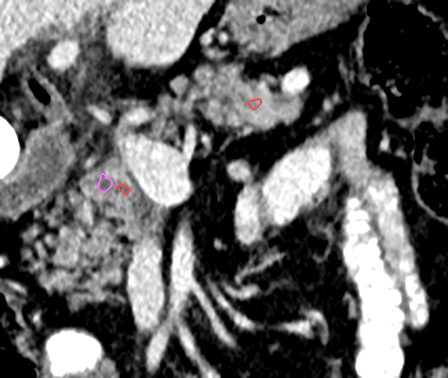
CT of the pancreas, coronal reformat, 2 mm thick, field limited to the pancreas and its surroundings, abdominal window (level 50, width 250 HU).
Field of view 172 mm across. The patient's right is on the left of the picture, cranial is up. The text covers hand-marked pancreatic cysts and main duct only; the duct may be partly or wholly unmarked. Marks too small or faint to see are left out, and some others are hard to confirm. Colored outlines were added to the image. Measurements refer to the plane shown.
{"outlines": "The structure outlined in pink is a cystic lesion of the pancreas. The structure outlined in red is the main pancreatic duct.", "cysts": "Pancreatic cystic lesion, about 6 by 5 mm in this plane.", "measurements": "It lies about 4 mm from the main duct.", "main duct": "The main pancreatic duct meets this plane in two places, about 2 mm wide.", "impression": "Pancreatic cystic lesion. Main duct up to about 2 mm wide where seen."}